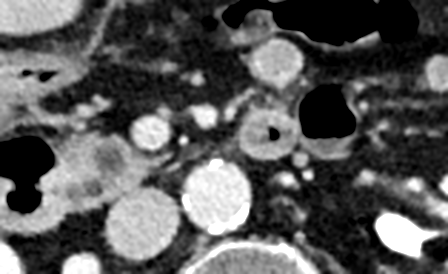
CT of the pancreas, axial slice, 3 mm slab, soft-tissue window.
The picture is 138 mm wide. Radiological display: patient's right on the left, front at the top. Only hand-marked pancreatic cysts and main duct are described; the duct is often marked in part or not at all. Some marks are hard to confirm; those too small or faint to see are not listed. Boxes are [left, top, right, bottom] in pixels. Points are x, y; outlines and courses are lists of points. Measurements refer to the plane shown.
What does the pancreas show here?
Pancreatic cyst, about 9 x 8 mm in this plane. It measures about 15 HU, against about 95 HU in the tissue around it. Outline of the cyst: 109,148 115,149 120,158 117,169 112,172 101,170 98,162 93,156 96,150 105,150.